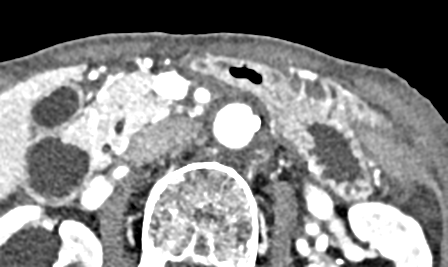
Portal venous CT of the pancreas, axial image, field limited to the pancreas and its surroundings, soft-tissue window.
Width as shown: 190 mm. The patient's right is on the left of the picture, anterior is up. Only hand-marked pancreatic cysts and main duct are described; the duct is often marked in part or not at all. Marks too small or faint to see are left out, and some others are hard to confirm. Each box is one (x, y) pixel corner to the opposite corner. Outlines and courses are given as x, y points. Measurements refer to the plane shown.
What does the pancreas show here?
This slice does not pass through a cyst. The main duct crosses this plane, about 3 mm wide. Main duct at (119, 127).